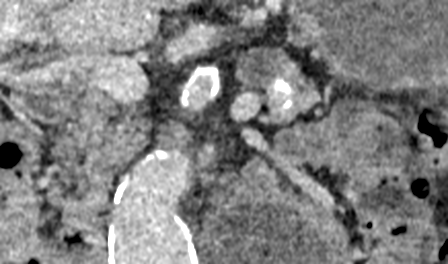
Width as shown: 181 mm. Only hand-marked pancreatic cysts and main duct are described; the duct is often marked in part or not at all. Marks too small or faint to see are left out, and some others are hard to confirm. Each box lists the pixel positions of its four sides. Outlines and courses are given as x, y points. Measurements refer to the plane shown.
Abdominal CT after intravenous contrast, coronal reformatted image, soft-tissue window.
Pancreatic cystic lesion, about 18 by 15 mm in this plane. It measures about 20 HU. The main pancreatic duct is cut across, about 3 mm in diameter. The edge of the cyst runs through (266, 49) (274, 49) (277, 51) (278, 54) (276, 61) (280, 65) (280, 69) (266, 84) (256, 85) (243, 77) (242, 70) (239, 66) (239, 58) (248, 52). Main duct at (299, 88).